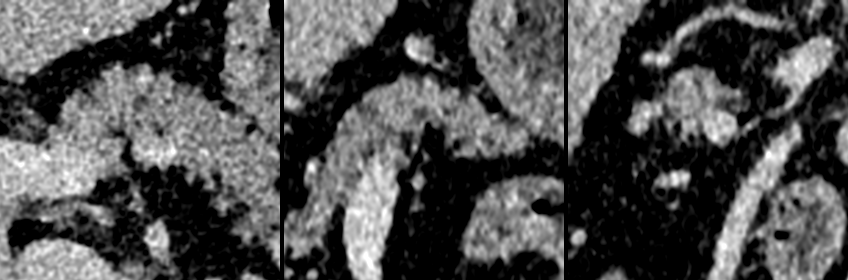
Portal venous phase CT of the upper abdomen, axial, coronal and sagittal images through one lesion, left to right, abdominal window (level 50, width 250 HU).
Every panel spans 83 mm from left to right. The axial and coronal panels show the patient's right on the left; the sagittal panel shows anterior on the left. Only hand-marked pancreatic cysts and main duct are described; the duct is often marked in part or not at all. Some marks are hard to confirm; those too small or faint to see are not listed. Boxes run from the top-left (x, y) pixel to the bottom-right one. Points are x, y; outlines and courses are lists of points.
All three panels show a cystic lesion in the pancreas. Here it spans about 5 mm from side to side, 6 mm from front to back and 5 mm from top to bottom. Position of the cyst on the axial panel: (132, 93) to (149, 110). Cyst on the coronal panel: (412, 105) to (428, 118). Cyst on the sagittal panel: (660, 103) to (679, 118).